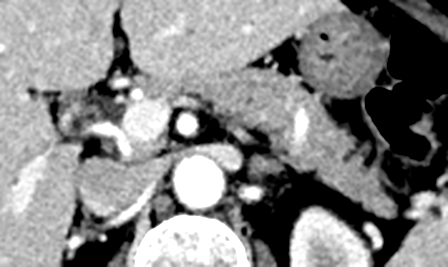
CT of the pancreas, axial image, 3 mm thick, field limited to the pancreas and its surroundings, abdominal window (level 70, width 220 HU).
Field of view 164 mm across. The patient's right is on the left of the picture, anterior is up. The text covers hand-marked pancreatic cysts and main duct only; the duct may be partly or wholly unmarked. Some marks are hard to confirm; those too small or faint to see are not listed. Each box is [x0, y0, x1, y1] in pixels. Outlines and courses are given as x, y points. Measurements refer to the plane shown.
Description: No pancreatic cyst is seen on this slice. The main duct is cut in two separate segments on this slice, about 2 mm wide. First duct segment: (251, 83). Position of the second duct segment: (327, 148).
Impression: Main pancreatic duct up to about 2 mm in this view.